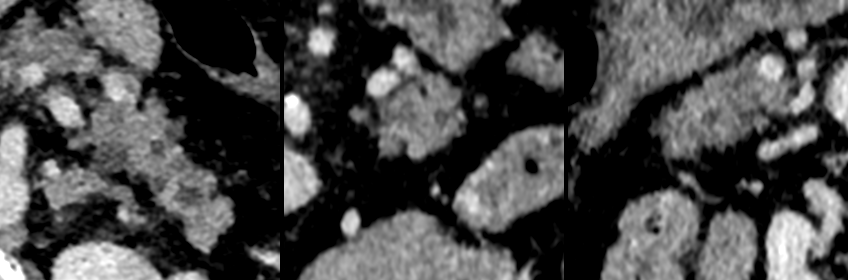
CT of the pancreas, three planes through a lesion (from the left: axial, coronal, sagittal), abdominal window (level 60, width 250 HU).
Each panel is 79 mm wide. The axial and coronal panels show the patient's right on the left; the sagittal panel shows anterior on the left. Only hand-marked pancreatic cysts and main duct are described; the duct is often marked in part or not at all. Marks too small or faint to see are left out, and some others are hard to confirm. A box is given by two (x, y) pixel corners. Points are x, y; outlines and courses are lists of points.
Pancreatic cyst, seen in three planes. Here it spans about 4 mm from side to side, 5 mm from front to back and 6 mm from top to bottom. The panels also cut one other cyst. Position of the cyst on the axial panel: (157, 147). Cyst on the coronal panel at (434, 108)-(448, 127). Cyst on the sagittal panel: (702, 108)-(720, 127).